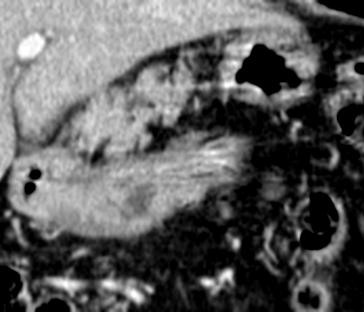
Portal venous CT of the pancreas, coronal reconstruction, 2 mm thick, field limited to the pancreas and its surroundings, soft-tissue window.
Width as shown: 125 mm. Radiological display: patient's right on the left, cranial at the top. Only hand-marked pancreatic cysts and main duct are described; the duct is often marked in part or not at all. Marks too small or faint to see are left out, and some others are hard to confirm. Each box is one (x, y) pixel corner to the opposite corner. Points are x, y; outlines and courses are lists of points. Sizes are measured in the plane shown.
On this image: This plane shows a cystic lesion in the pancreas, about 10 x 6 mm. Cyst: (123, 81) to (145, 106).
Conclusion: Pancreatic cystic lesion.